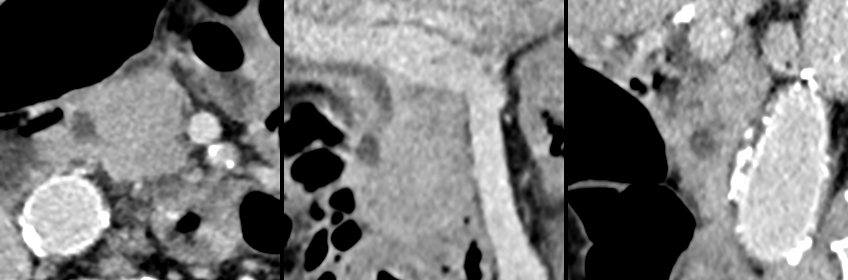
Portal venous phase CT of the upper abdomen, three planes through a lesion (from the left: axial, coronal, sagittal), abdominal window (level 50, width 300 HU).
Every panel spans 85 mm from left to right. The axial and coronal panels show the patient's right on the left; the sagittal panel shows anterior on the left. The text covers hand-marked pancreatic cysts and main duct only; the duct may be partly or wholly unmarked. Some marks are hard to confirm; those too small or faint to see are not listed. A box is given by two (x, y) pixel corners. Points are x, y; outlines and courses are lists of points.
The three planes cross in a pancreatic cystic lesion. On these planes it measures about 8 mm transverse, 9 mm anteroposterior and 11 mm craniocaudal. Its attenuation is about 15 HU. The edge of the cyst on the axial panel runs through (76, 112) (87, 114) (94, 123) (95, 134) (88, 140) (81, 141) (74, 136) (72, 123). The edge of the cyst on the coronal panel runs through (370, 131) (377, 141) (379, 151) (375, 168) (370, 167) (360, 160) (355, 149) (362, 136). The edge of the cyst on the sagittal panel runs through (697, 125) (707, 127) (712, 137) (719, 145) (717, 152) (703, 160) (700, 160) (694, 154) (689, 141) (689, 138).